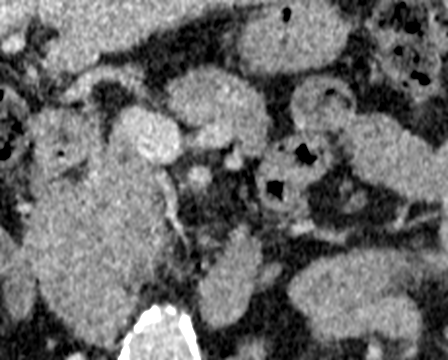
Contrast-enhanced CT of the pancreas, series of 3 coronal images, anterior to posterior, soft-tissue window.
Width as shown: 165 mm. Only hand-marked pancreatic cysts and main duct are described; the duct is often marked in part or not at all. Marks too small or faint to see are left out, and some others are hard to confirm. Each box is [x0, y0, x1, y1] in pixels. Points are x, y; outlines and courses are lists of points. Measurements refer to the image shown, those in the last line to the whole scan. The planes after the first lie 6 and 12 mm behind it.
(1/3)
Pancreatic cyst, about 4 mm in this plane. Position of the cyst: (123, 159).
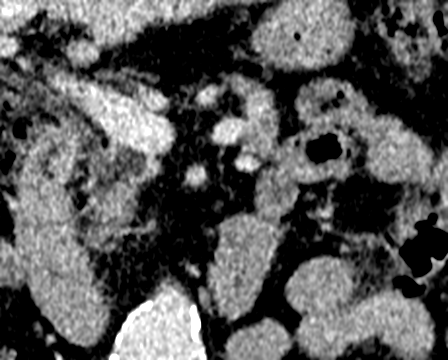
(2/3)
A cyst is seen in the pancreas; it measures about 12 by 9 mm here. It measures about 5 HU. Cyst at [115, 147, 146, 174].
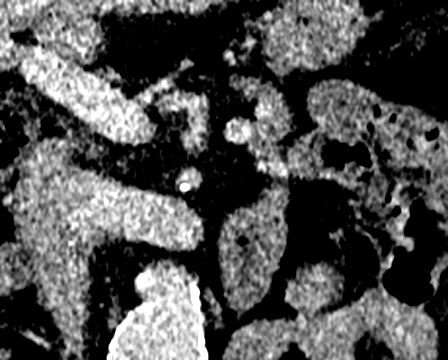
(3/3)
Pancreatic cyst, about 6 by 4 mm in this plane. Position of the cyst: [122, 150, 136, 161].
IMPRESSION: One cyst in the pancreas, 14 mm.